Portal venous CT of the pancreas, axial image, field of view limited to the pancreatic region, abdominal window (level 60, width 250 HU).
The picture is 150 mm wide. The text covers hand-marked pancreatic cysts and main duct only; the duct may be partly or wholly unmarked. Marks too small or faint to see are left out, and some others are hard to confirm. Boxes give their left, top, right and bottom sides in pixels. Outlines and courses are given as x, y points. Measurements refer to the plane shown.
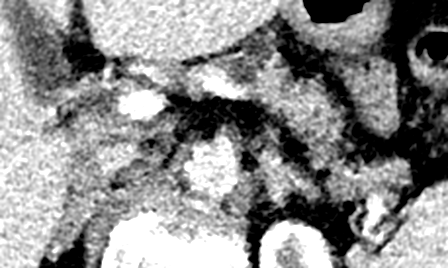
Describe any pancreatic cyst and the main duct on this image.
This slice shows two cysts in the pancreas. From left to right on the picture: The first is about 17 by 10 mm. The second is about 3 mm. The attenuation of the first is about 30 HU. First cyst at left=226, top=43, right=270, bottom=85. Position of the second cyst: (288, 78).